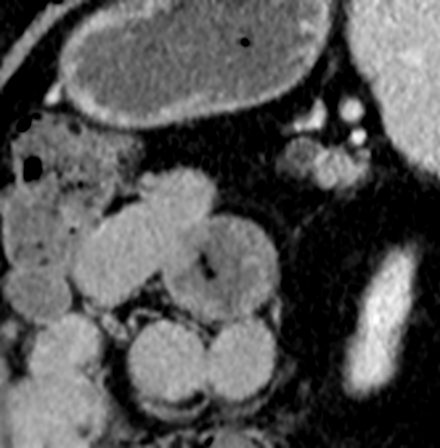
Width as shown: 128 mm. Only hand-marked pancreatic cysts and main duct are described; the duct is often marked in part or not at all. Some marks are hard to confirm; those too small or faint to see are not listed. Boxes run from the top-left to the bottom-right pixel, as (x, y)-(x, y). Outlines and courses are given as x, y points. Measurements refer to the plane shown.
CT of the pancreas, sagittal reformat, 2 mm thick, field limited to the pancreas and its surroundings, abdominal window (level 50, width 300 HU).
{"cysts": "A cystic lesion is seen in the pancreas; it measures about 7 x 6 mm here.", "position": "Position of the cyst: (292, 144)-(314, 162).", "impression": "Pancreatic cystic lesion."}